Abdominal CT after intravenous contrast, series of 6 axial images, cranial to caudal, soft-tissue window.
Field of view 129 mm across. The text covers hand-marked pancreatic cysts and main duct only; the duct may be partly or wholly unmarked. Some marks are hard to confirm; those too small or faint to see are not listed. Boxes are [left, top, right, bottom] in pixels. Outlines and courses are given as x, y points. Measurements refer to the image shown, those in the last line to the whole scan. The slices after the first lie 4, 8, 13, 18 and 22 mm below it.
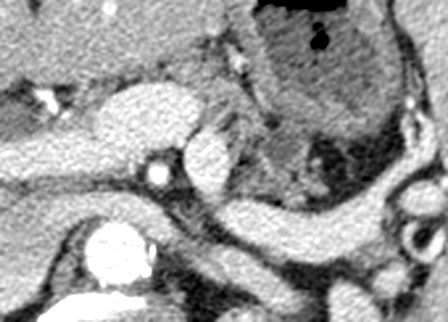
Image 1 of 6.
This slice shows a cystic lesion in the pancreas, about 12 by 9 mm. The edge of the cyst runs through 289,134 297,135 299,148 287,163 280,168 275,168 264,152 265,145 271,139 280,141.
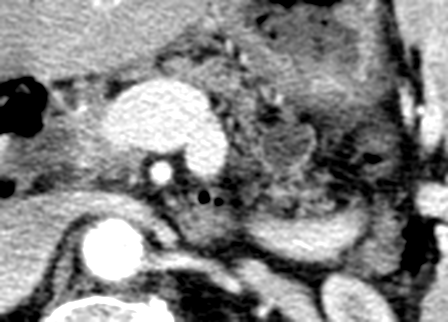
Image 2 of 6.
This slice shows a cystic lesion in the pancreas, about 1.5 x 1.2 cm. Its attenuation is about 5 HU. The edge of the cyst runs through 287,124 300,124 304,126 310,141 304,153 295,162 290,165 274,165 268,162 263,156 262,140 264,135 274,126.
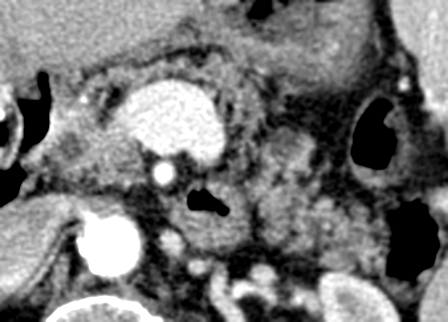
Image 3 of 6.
A cystic lesion is seen in the pancreas; it measures about 9 by 8 mm here. The edge of the cyst runs through 282,128 289,130 295,135 297,146 287,155 274,155 271,152 271,145 268,138 272,132.
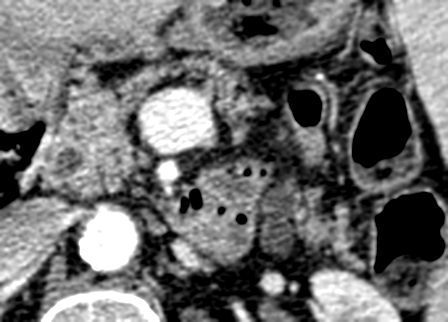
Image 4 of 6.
Pancreatic cystic lesion, about 19 x 10 mm in this plane. The main duct crosses this plane, about 2 mm in diameter. Outline of the cyst: 275,191 283,193 291,202 290,209 285,219 293,235 292,242 289,250 281,256 266,252 260,240 263,229 272,218 272,213 264,207 264,202. Main duct at (119, 96).
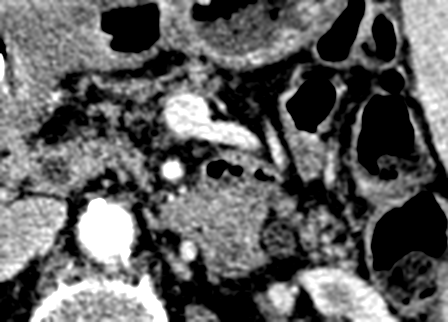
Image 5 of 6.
Pancreatic cystic lesion, about 9 by 8 mm in this plane. Outline of the cyst: 277,227 285,227 291,237 291,249 282,256 276,256 271,252 264,241 265,234.
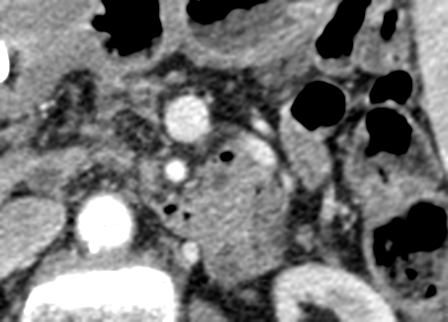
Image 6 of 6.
A cystic lesion is seen in the pancreas; it measures about 6 by 4 mm here. Position of the cyst: [275, 228, 290, 248].
Conclusion: Two pancreatic cysts; the largest measures up to 20 mm.